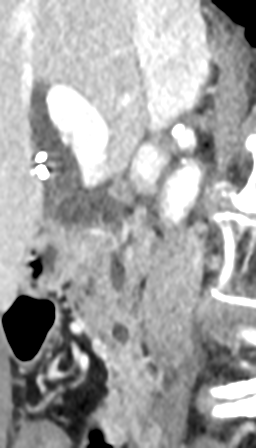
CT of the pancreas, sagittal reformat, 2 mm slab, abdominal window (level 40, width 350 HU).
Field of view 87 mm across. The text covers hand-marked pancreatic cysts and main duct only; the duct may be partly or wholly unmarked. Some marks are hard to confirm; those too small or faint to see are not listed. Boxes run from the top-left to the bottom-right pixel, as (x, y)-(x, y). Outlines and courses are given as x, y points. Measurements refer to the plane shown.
- Main duct: The main duct crosses this plane, about 5 mm wide.
- Position: Position of the main duct: (119, 332).
- Impression: Main duct up to about 5 mm wide where seen.